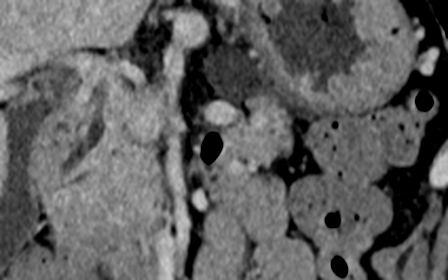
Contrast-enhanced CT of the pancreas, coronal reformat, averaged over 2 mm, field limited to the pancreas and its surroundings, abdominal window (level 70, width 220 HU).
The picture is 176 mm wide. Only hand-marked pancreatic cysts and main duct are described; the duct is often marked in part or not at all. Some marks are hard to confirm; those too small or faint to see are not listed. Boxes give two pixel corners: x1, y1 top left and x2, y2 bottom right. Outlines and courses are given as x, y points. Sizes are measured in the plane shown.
- Cysts: This plane shows a cyst in the pancreas, about 26 by 20 mm.
- Measurements: It measures about 5 HU.
- Main duct: The main pancreatic duct is cut across, about 2 mm wide.
- Position: Cyst: x1=201 y1=44 x2=257 y2=98. Main duct at (272, 132).
- Impression: Pancreatic cyst. Main duct up to about 2 mm wide where seen.